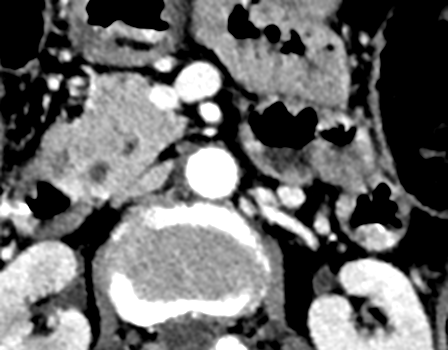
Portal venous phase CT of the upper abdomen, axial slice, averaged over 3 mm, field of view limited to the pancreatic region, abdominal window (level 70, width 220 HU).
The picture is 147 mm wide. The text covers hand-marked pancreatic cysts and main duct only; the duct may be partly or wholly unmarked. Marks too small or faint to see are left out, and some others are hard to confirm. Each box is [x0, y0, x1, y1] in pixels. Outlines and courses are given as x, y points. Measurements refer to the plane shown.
Findings: The main duct crosses this plane, about 4 mm in caliber. Main duct at (129, 146).
IMPRESSION: Main pancreatic duct up to about 4 mm in this view.